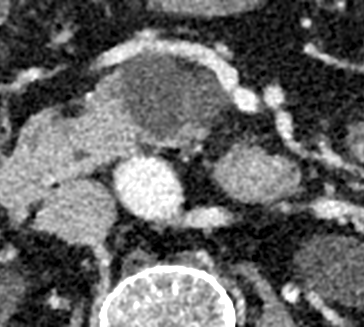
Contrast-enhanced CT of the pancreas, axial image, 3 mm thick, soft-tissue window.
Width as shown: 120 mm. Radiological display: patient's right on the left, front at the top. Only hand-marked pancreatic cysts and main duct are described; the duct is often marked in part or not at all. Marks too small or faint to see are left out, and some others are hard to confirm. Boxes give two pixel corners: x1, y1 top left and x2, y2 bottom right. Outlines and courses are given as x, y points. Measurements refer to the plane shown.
This slice shows a cystic lesion in the pancreas, about 39 x 28 mm. Its attenuation is about 10 HU; the surrounding tissue measures about 105 HU. The main pancreatic duct is cut across, about 4 mm wide. Position of the cyst: x1=119 y1=52 x2=230 y2=138. Position of the main duct: (80, 154).